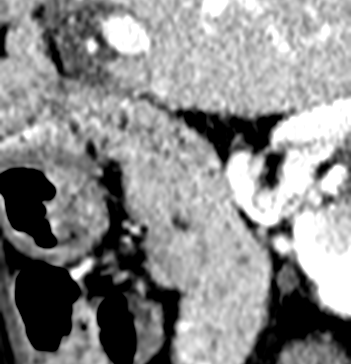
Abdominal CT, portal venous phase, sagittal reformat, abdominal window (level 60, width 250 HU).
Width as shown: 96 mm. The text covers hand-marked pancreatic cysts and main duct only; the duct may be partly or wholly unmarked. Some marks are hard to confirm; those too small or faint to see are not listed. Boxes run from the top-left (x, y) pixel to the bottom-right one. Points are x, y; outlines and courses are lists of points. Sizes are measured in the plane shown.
Pancreatic cystic lesion, about 7 x 4 mm in this plane. Cyst: (171, 210) to (187, 232).